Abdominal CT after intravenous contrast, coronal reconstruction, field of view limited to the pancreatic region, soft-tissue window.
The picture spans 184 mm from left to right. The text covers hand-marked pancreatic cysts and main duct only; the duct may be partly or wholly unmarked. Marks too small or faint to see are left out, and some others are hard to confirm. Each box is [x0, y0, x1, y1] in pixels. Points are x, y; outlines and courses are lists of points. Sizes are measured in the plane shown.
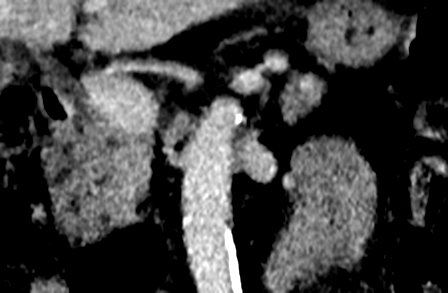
This plane shows a cystic lesion in the pancreas, about 8 x 4 mm. The main pancreatic duct is cut across, about 4 mm in caliber. Position of the cyst: [71, 195, 79, 213]. Position of the main duct: (112, 142).